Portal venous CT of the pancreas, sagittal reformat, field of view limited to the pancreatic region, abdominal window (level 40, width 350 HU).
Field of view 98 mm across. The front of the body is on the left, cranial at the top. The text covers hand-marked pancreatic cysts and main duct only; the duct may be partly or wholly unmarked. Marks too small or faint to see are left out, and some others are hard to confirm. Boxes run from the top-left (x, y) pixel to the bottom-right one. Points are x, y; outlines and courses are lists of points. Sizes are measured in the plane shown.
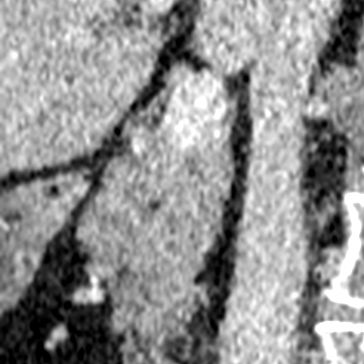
A cyst is seen in the pancreas; it measures about 3 mm here. Position of the cyst: (155, 204).